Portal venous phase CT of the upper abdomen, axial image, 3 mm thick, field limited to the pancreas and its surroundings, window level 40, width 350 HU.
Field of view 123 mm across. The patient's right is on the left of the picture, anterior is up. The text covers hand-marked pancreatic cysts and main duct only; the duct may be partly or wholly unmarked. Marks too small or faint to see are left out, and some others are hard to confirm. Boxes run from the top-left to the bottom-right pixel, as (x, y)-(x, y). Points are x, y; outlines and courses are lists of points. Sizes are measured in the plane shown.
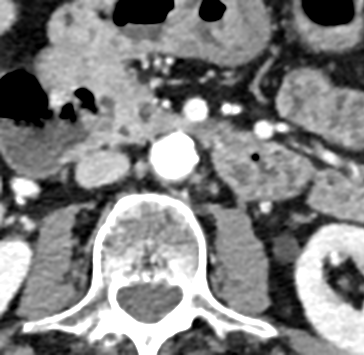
FINDINGS: There is a pancreatic cyst, measuring about 7 x 4 mm on this slice. Cyst: (139, 102)-(150, 121).
IMPRESSION: Pancreatic cyst.